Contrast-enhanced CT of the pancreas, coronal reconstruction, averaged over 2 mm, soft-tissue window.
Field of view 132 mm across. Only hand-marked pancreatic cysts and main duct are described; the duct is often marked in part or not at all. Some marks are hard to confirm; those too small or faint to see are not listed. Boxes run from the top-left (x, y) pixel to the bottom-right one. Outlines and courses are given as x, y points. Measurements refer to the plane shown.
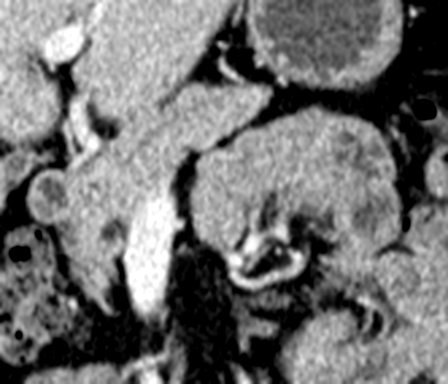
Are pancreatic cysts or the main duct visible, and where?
A cystic lesion is seen in the pancreas; it measures about 8 x 6 mm here. Outline of the cyst: 113,219 118,219 123,222 127,230 124,237 117,237 109,244 102,237 102,229.